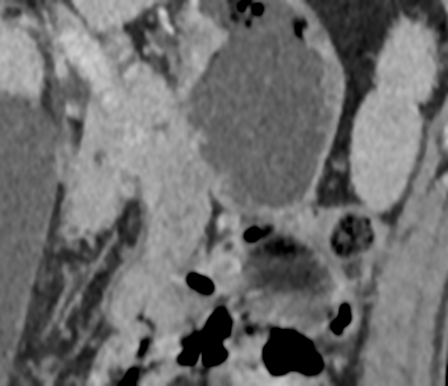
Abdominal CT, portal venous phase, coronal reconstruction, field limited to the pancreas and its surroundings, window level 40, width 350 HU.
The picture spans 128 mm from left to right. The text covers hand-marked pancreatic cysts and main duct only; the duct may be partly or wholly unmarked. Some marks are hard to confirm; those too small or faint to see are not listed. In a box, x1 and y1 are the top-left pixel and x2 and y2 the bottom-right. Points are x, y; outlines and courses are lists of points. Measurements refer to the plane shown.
- Cysts: This plane does not pass through a cyst.
- Main duct: The main duct is cut in two separate segments on this plane, about 4 mm wide.
- Position: Position of the first duct segment: (98, 155). Position of the second duct segment: (163, 127).
- Impression: Main duct up to about 4 mm wide where seen.